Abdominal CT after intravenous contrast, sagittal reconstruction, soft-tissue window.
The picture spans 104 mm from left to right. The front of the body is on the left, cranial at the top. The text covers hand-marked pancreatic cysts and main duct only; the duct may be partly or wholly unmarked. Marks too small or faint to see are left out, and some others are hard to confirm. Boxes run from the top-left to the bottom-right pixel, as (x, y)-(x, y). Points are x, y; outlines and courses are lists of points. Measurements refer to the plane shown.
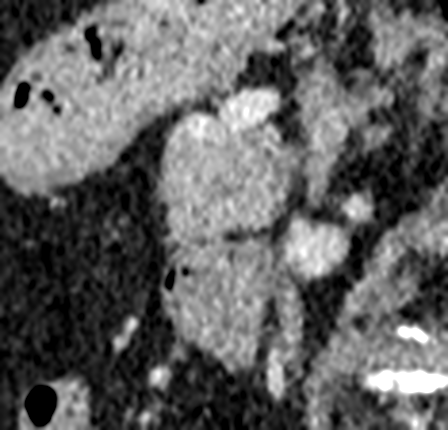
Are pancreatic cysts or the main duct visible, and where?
No pancreatic cyst is seen on this plane. The main duct crosses this plane, about 3 mm wide. Main duct at (225, 191).